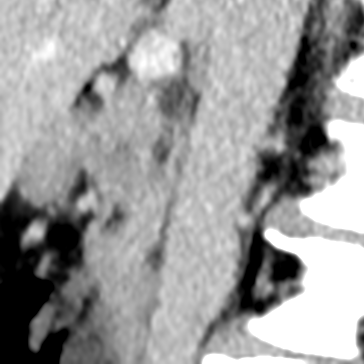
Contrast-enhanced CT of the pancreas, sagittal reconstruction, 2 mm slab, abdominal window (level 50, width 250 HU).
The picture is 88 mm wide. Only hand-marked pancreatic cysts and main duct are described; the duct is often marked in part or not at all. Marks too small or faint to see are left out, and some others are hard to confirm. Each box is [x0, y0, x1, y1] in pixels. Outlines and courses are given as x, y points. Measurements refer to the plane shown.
Findings: A cyst is seen in the pancreas; it measures about 8 x 4 mm here. Outline of the cyst: 115,206 119,206 124,212 125,221 120,229 105,235 102,233 102,227.
Impression: Cyst in the pancreas.